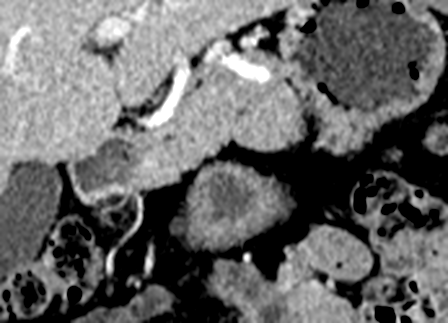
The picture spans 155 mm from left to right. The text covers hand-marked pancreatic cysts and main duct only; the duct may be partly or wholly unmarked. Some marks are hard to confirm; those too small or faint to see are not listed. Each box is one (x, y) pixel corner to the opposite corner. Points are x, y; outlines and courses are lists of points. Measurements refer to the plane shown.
Contrast-enhanced CT of the pancreas, coronal reconstruction, field of view limited to the pancreatic region, window level 60, width 250 HU.
- Cysts: This plane shows a cystic lesion in the pancreas, about 4 mm.
- Main duct: The main pancreatic duct meets this plane in two places, about 3 mm in diameter.
- Position: Position of the cyst: (198, 84). First duct segment at (166, 138). Second duct segment: (243, 111).
- Impression: Cystic lesion in the pancreas. Main duct up to about 3 mm wide where seen.